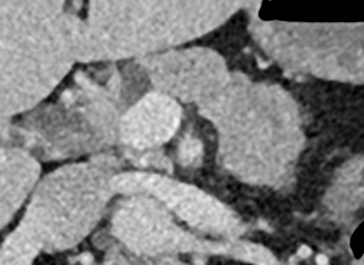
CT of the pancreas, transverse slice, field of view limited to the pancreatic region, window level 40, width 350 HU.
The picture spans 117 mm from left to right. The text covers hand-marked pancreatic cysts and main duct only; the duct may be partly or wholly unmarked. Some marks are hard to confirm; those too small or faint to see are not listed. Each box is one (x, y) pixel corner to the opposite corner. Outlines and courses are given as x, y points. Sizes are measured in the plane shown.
Findings: This slice shows a cystic lesion in the pancreas, about 1.5 x 1.0 cm. It measures about 10 HU, against about 90 HU in the tissue around it. The main duct crosses this plane, about 3 mm in caliber. Outline of the cyst: 133,63 140,65 145,70 152,85 144,96 129,108 126,108 120,97 121,77 125,65. Main duct at (174, 71).
IMPRESSION: Cystic lesion in the pancreas. Main duct up to about 3 mm wide where seen.